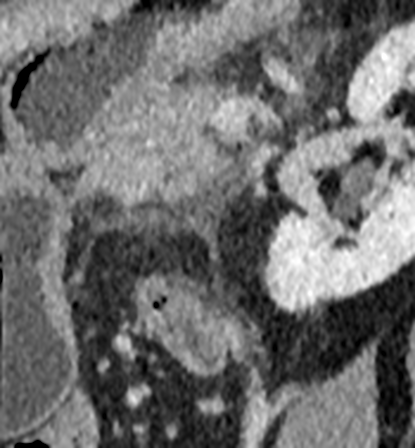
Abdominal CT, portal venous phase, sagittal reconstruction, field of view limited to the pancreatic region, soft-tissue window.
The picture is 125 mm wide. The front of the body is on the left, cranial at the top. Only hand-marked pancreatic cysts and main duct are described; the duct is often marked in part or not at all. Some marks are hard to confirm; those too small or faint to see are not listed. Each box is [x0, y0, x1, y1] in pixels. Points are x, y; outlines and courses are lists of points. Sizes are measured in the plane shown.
- Cysts: This plane shows a cyst in the pancreas, about 4 mm.
- Position: Cyst at (167, 176).
- Impression: 4 mm cyst in the pancreas.